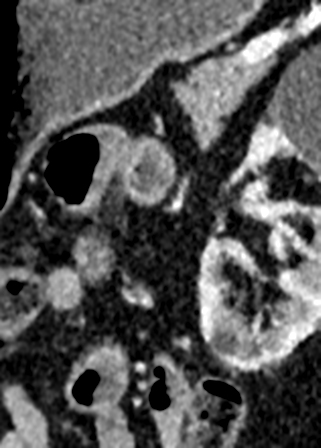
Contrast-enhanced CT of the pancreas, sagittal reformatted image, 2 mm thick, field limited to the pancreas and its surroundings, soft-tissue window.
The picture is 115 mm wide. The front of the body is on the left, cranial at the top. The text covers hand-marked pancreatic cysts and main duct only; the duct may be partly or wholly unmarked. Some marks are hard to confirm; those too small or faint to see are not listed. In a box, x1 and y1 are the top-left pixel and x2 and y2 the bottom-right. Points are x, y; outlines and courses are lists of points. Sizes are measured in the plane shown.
FINDINGS: This plane shows a cyst in the pancreas, about 4 mm. Cyst at (238, 69).
Impression: Cyst in the pancreas.